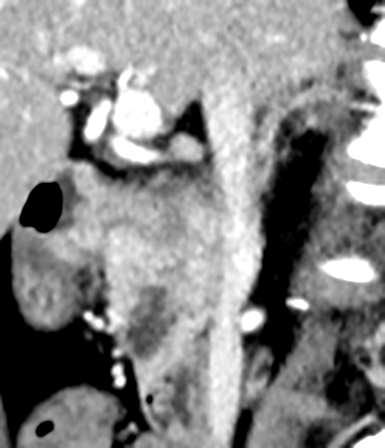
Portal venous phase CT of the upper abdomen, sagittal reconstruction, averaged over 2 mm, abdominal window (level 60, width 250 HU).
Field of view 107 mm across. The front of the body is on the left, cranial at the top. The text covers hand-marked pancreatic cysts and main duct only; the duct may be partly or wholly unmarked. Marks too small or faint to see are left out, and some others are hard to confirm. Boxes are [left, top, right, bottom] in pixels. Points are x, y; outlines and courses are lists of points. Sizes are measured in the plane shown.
Findings: This plane shows a cystic lesion in the pancreas, about 16 x 11 mm. Its attenuation is about 20 HU; the surrounding tissue measures about 105 HU. The edge of the cyst runs through 154,305 161,305 167,313 175,315 176,321 156,349 149,356 142,358 136,355 127,343 127,331 138,321 138,312.
Summary: Cystic lesion in the pancreas.